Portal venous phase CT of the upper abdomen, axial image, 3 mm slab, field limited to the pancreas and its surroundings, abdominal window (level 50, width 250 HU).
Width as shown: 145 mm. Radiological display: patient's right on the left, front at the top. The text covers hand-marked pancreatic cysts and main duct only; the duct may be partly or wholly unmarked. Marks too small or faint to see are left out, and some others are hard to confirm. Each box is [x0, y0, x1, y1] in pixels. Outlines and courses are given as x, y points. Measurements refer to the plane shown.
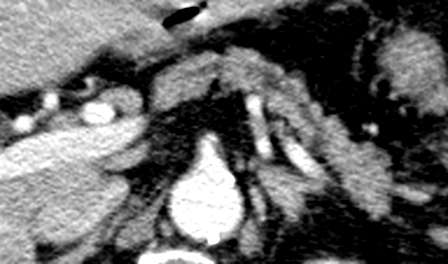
There is a pancreatic cyst, measuring about 7 by 6 mm on this slice. It lies less than 1 mm from the main pancreatic duct on this image. The main pancreatic duct meets this plane in three places, about 3 mm in diameter. Position of the cyst: [263, 72, 280, 90]. The first duct segment runs through 202,69 218,65. Second duct segment at (258, 70). Course of the third duct segment: 285,92 305,113 317,126.